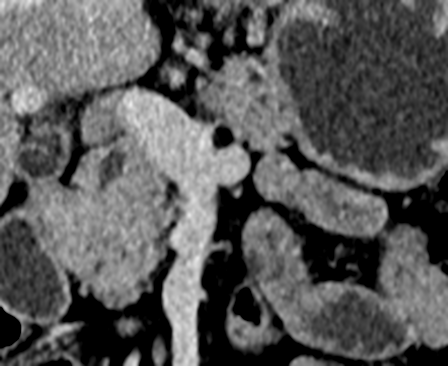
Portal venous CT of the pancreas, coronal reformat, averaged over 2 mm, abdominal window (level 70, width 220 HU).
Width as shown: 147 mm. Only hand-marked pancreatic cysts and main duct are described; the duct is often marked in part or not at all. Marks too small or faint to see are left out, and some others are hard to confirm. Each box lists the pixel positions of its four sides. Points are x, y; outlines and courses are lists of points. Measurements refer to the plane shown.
On this image: No pancreatic cyst is seen on this plane. The main pancreatic duct meets this plane in two places, about 2 mm in caliber. First duct segment at (123, 251). Second duct segment: (262, 99).
Impression: Main duct up to about 2 mm wide where seen.